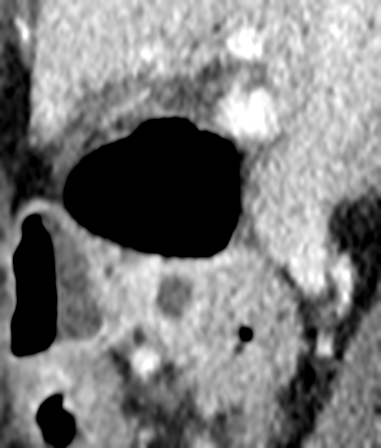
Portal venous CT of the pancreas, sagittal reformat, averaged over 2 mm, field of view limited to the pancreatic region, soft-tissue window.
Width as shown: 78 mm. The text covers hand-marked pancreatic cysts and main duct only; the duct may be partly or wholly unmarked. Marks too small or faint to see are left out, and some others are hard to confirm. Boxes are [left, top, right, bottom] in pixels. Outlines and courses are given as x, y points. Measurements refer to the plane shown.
Description: Pancreatic cystic lesion, about 11 by 8 mm in this plane. Its attenuation is about 30 HU. The edge of the cyst runs through 166,273 192,285 190,304 177,323 159,314 154,308 160,279.
IMPRESSION: Cystic lesion in the pancreas.